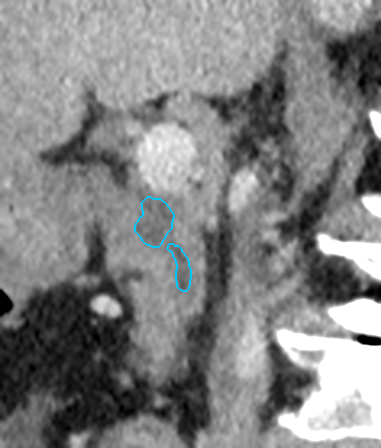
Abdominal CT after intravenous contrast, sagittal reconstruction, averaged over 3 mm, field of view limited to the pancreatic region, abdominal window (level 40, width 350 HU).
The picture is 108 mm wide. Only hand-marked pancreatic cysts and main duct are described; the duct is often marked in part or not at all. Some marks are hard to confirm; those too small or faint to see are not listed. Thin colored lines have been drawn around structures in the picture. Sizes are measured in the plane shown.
Description: The structure outlined in blue is the main pancreatic duct. This plane does not pass through a cyst. The main duct is cut in two separate segments on this plane, 3 to 8 mm in caliber.
IMPRESSION: Main duct up to about 8 mm wide where seen.